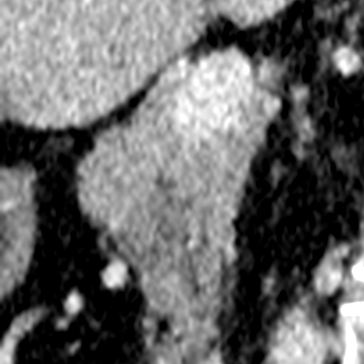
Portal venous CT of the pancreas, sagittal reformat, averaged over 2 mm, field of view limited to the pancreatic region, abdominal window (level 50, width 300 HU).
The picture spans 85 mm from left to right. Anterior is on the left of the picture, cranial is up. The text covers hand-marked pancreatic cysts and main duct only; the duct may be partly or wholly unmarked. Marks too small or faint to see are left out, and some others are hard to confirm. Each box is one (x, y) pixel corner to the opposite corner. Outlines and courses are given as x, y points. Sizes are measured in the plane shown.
There is a pancreatic cyst, measuring about 5 mm on this plane. Cyst: (155, 173) to (173, 192).